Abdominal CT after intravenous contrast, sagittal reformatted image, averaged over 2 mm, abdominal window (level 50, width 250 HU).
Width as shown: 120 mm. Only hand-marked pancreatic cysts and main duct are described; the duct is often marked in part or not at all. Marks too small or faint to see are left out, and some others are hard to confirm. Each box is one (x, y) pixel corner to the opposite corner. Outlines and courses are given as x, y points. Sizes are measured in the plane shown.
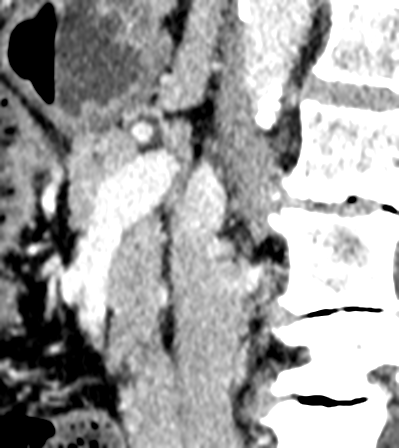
No pancreatic cyst is seen on this plane. The main duct crosses this plane, about 3 mm wide. Main duct: (98, 158).